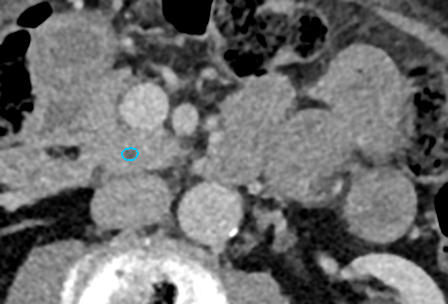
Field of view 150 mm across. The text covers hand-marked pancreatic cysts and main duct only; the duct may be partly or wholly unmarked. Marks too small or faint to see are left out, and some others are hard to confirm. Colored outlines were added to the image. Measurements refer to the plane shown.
Contrast-enhanced CT of the pancreas, axial slice, 3 mm slab, abdominal window (level 50, width 300 HU).
{"outlines": "The structure outlined in blue is the main pancreatic duct.", "cysts": "No pancreatic cyst is seen on this slice.", "main duct": "The main pancreatic duct is cut across, about 4 mm wide.", "impression": "Main duct up to about 4 mm wide where seen."}